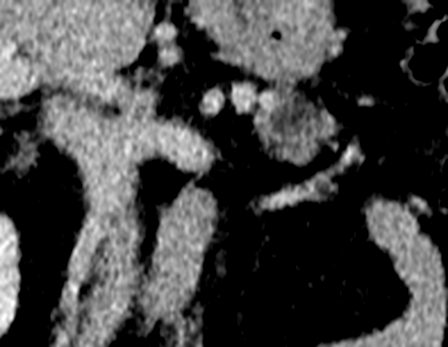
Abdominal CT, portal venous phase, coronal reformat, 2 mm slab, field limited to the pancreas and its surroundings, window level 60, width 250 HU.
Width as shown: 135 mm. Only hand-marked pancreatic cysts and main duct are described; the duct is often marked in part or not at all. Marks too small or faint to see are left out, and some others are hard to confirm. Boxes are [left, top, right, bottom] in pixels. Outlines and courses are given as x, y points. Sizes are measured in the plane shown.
Description: This plane shows a cyst in the pancreas, about 14 x 10 mm. It measures about 0 HU. Outline of the cyst: 298,99 303,101 309,110 309,113 303,118 299,132 283,141 272,129 270,115 282,106 290,105.
Impression: Pancreatic cyst.